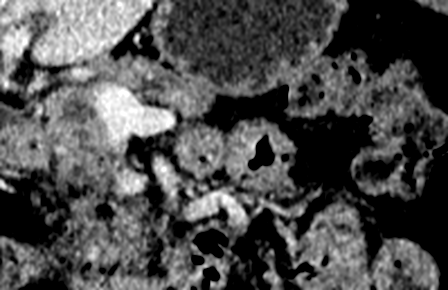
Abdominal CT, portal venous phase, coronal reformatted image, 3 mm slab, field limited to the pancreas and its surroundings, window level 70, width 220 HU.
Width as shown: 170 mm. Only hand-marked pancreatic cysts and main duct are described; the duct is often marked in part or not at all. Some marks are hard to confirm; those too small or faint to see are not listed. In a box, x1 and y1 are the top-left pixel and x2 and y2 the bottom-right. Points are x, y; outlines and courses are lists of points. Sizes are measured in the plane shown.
Findings: There is a pancreatic cystic lesion, measuring about 1.4 x 1.2 cm on this plane. The main pancreatic duct is cut across, about 4 mm in diameter. The edge of the cyst runs through 77,92 84,93 85,97 90,101 91,105 95,109 94,116 84,123 78,123 72,119 60,117 62,112 62,104 64,101 73,93. Main duct: (82, 135).
IMPRESSION: Pancreatic cystic lesion. Main pancreatic duct up to about 4 mm in this view.